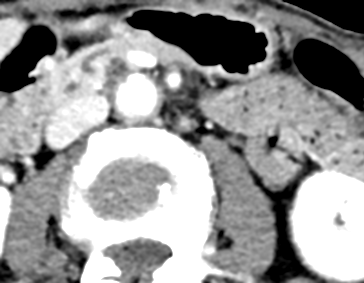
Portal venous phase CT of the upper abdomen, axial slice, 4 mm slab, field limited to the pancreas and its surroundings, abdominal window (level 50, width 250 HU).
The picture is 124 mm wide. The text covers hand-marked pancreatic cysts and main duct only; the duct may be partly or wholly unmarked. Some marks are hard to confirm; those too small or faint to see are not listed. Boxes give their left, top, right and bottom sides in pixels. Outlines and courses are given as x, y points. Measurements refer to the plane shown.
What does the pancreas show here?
There is a pancreatic cystic lesion, measuring about 8 x 6 mm on this slice. The main pancreatic duct runs in this plane for about 11 mm, about 3 mm wide. Cyst at left=107, top=59, right=127, bottom=75. The main duct runs through (86, 68) (102, 52).